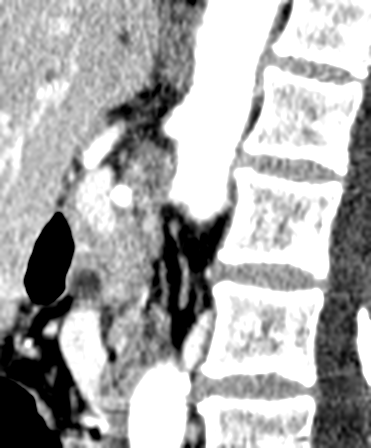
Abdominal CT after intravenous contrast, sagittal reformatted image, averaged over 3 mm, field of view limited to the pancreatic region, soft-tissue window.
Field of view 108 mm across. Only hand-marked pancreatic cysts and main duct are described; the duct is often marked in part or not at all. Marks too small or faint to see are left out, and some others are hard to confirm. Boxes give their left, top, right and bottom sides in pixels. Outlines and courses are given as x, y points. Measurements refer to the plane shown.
There is a pancreatic cyst, measuring about 9 x 7 mm on this plane. Outline of the cyst: (83, 272) (92, 273) (99, 277) (102, 286) (102, 291) (99, 295) (87, 297) (77, 291) (74, 280) (76, 276).